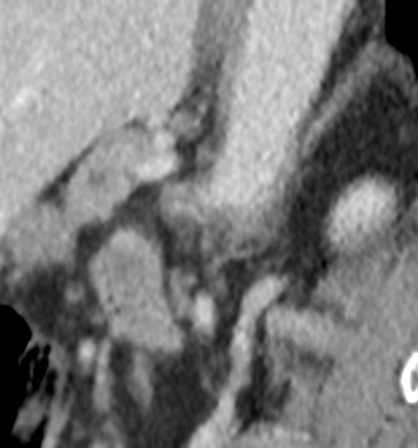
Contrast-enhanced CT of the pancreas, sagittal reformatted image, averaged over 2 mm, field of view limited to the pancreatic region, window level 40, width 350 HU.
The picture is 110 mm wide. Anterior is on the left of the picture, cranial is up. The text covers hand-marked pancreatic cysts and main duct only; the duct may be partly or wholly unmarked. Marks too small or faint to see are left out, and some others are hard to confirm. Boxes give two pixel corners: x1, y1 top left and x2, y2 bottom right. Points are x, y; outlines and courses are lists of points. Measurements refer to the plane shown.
- Cysts: This plane does not pass through a cyst.
- Main duct: The main pancreatic duct is cut across, about 4 mm in diameter.
- Position: Main duct: (96, 179).
- Impression: Main duct up to about 4 mm wide where seen.